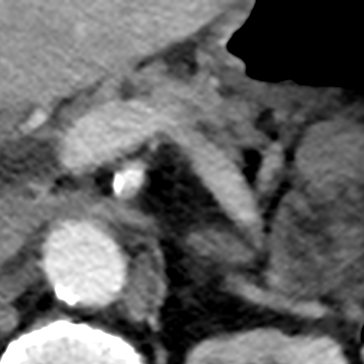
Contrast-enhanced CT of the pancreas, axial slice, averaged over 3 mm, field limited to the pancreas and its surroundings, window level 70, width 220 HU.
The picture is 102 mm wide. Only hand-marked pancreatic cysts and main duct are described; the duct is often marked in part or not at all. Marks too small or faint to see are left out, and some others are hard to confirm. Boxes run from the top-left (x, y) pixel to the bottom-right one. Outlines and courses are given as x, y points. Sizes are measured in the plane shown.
{"cysts": "This slice shows a cyst in the pancreas, about 6 x 5 mm.", "position": "Cyst at (117, 80) to (133, 100).", "impression": "Cyst in the pancreas."}